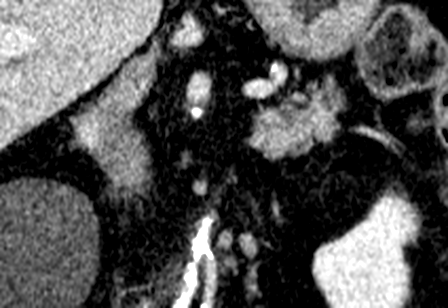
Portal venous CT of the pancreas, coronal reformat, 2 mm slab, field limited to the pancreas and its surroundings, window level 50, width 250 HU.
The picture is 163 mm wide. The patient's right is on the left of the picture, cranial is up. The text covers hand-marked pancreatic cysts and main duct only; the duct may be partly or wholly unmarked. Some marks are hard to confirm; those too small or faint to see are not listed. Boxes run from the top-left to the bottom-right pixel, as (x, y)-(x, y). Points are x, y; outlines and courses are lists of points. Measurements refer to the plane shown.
Description: Pancreatic cyst, about 7 by 6 mm in this plane. Position of the cyst: (278, 106)-(296, 121).
Conclusion: Pancreatic cyst.